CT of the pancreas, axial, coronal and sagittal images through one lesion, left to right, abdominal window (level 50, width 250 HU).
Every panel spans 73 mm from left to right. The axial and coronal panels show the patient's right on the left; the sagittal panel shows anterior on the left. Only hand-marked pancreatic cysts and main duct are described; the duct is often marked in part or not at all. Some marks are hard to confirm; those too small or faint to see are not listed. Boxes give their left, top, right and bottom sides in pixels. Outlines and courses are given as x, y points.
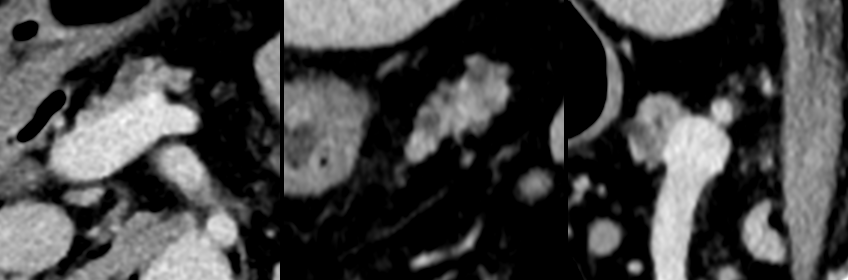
FINDINGS: All three panels show a cyst in the pancreas. Dimensions on these planes: 7 (transverse) x 7 (AP) x 8 (craniocaudal) mm. The panels also cut one other cyst. The main pancreatic duct is visible on the axial and sagittal panels, about 2 mm in diameter. Cyst on the axial panel at left=117, top=59, right=144, bottom=86. Position of the cyst on the coronal panel: left=415, top=113, right=439, bottom=138. Position of the cyst on the sagittal panel: left=627, top=121, right=650, bottom=151.
Impression: Pancreatic cyst, up to 8 mm.